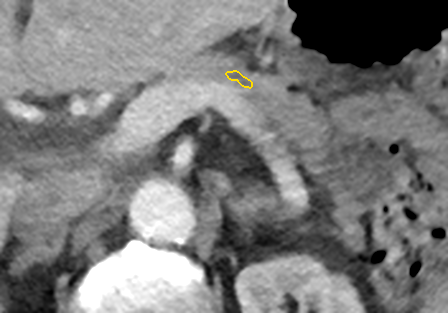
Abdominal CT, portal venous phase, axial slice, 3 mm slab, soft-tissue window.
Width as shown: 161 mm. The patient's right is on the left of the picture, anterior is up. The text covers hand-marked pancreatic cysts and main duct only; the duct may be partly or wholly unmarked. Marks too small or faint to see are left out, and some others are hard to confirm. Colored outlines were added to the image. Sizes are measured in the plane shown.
- Outlines: The structure outlined in yellow is the main pancreatic duct.
- Main duct: The main duct can be followed for about 10 mm on this slice, about 2 mm in diameter.
- Impression: Main duct up to about 2 mm wide where seen.